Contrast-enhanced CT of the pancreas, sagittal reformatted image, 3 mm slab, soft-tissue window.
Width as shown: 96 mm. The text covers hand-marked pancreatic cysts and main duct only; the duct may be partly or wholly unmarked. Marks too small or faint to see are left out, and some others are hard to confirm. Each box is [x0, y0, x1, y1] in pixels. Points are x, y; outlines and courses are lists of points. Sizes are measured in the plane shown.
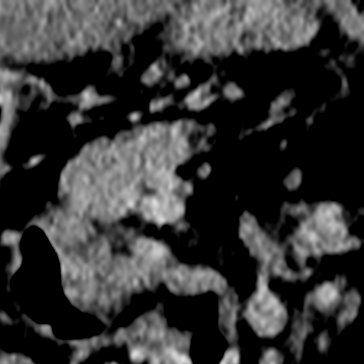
There is a pancreatic cystic lesion, measuring about 5 mm on this plane. Cyst: (192, 137).